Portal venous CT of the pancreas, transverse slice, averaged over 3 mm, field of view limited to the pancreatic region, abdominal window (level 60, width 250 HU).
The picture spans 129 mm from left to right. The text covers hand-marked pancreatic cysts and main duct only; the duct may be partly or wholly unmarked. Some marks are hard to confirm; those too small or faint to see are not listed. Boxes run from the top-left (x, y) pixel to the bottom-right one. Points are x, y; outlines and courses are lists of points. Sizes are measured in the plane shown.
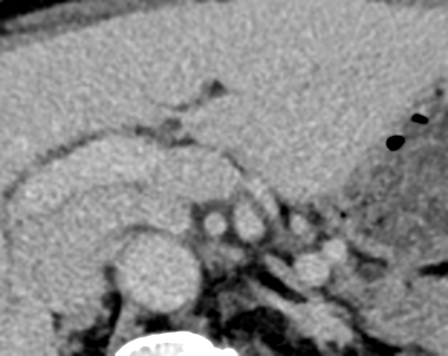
On this image: A cystic lesion is seen in the pancreas; it measures about 6 x 3 mm here. Cyst at (358, 267) to (377, 281).
Conclusion: Pancreatic cystic lesion.